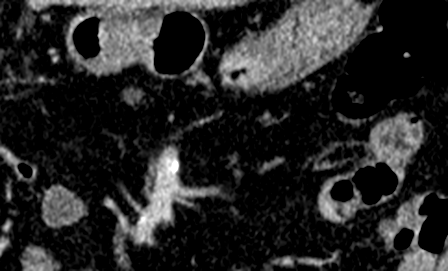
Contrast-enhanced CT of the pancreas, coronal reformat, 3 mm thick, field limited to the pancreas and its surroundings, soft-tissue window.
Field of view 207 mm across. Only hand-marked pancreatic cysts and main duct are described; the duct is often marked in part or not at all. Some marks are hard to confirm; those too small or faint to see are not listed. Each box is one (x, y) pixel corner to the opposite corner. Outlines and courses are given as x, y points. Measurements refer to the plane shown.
- Cysts: A cyst is seen in the pancreas; it measures about 9 by 6 mm here.
- Position: Cyst: (122, 89) to (139, 101).
- Impression: Cyst in the pancreas.